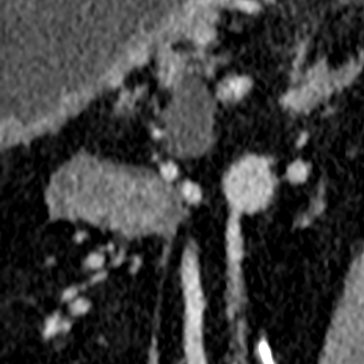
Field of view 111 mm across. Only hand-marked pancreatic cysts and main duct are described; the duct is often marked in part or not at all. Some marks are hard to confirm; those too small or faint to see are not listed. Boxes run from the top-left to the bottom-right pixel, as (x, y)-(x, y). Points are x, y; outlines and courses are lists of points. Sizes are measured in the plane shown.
Portal venous phase CT of the upper abdomen, sagittal reformat, 3 mm slab, field limited to the pancreas and its surroundings, window level 50, width 300 HU.
This plane shows a cyst in the pancreas, about 26 by 16 mm. It measures about 5 HU. Cyst at (163, 77)-(213, 160).